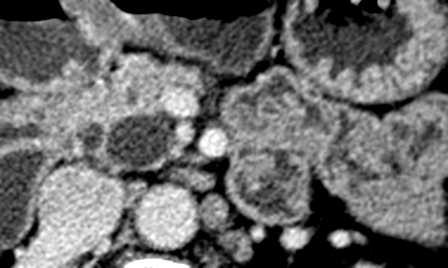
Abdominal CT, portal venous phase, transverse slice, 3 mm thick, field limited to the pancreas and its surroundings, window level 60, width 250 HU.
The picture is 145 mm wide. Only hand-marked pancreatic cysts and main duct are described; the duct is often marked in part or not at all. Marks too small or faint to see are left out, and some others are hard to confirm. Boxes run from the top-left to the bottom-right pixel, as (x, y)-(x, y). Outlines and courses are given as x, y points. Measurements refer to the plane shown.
- Cysts: Pancreatic cyst, about 2.4 x 1.8 cm in this plane.
- Measurements: Its attenuation is about 5 HU. The distance from it to the main pancreatic duct is about 4 mm.
- Main duct: The main pancreatic duct is cut across, about 4 mm wide.
- Position: Position of the cyst: (107, 111)-(173, 167). Position of the main duct: (131, 98).
- Impression: Pancreatic cyst. Main duct up to about 4 mm wide where seen.